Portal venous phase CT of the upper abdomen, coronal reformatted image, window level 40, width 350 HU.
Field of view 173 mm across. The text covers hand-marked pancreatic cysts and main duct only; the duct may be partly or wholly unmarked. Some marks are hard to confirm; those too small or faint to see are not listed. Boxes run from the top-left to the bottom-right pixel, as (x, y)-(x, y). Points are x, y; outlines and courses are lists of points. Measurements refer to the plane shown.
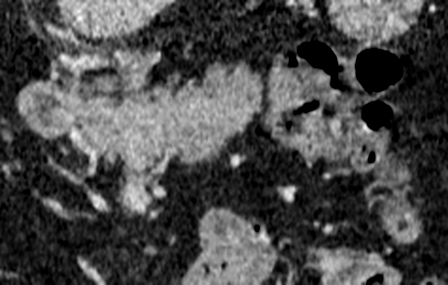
Findings: Pancreatic cyst, about 4 mm in this plane. The main duct crosses this plane, about 2 mm wide. Cyst at (250, 96). Position of the main duct: (113, 128).
Conclusion: 4 mm cyst in the pancreas. Main duct up to about 2 mm wide where seen.